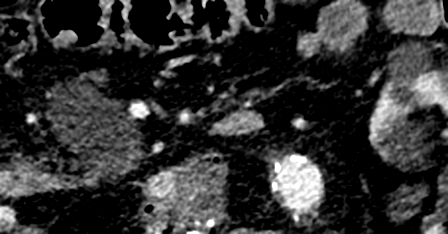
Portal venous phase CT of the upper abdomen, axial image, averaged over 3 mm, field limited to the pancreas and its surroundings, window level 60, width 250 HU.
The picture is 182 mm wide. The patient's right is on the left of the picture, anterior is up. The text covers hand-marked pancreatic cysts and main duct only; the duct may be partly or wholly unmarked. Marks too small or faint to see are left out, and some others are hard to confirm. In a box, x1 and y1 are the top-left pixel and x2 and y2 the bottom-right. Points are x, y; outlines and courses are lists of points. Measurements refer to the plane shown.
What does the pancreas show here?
A cyst is seen in the pancreas; it measures about 42 x 28 mm here. Its attenuation is about 5 HU. The edge of the cyst runs through 73,79 87,83 104,96 119,101 136,123 141,133 141,138 123,159 116,159 112,162 101,163 97,161 89,162 79,151 73,150 65,144 53,131 51,122 47,116 48,104 52,98 52,89 59,83.